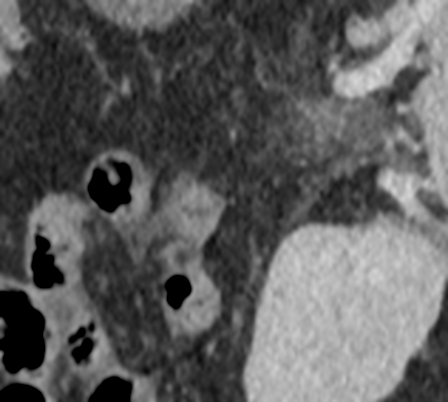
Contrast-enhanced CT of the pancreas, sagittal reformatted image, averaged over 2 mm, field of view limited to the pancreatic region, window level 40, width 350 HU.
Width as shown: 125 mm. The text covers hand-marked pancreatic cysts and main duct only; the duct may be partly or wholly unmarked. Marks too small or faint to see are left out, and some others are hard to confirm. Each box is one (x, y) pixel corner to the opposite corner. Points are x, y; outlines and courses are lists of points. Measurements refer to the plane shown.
- Cysts: A cyst is seen in the pancreas; it measures about 17 x 12 mm here.
- Measurements: It measures about 5 HU.
- Position: The edge of the cyst runs through 367,98 373,99 379,105 387,123 379,136 377,145 369,152 358,156 344,135 343,128 347,113 357,108.
- Impression: Pancreatic cyst, up to 17 mm.